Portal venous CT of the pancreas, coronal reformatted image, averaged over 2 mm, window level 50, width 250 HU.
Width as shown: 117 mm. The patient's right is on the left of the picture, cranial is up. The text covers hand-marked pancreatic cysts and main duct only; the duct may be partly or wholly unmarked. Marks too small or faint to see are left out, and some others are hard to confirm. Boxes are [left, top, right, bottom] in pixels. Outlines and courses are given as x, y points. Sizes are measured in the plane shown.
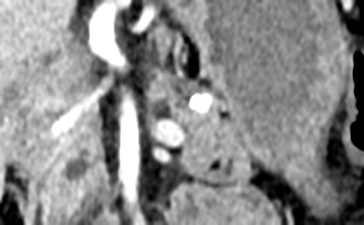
On this image: There is a pancreatic cyst, measuring about 11 x 7 mm on this plane. Its attenuation is about 25 HU. Outline of the cyst: 84,151 87,161 87,169 85,173 79,178 72,180 64,176 62,171 67,160 75,158.
Impression: Pancreatic cyst.